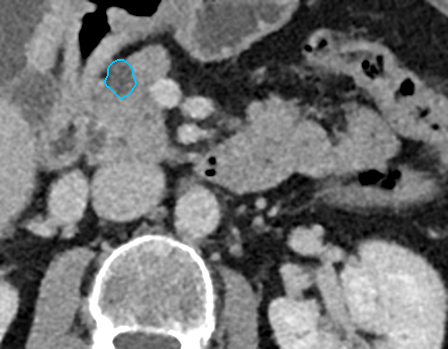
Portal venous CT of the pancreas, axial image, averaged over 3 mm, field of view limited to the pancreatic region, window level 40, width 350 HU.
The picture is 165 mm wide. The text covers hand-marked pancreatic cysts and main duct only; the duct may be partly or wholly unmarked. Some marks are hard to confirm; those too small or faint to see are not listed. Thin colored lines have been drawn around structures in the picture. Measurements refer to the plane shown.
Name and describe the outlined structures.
The blue outline marks a pancreatic cyst. A cyst is seen in the pancreas; it measures about 14 by 10 mm here. Its attenuation is about 10 HU.